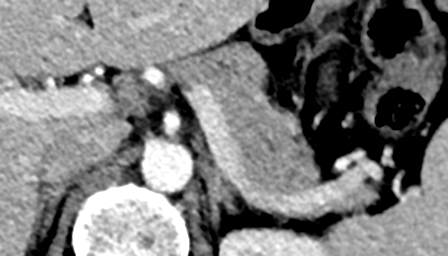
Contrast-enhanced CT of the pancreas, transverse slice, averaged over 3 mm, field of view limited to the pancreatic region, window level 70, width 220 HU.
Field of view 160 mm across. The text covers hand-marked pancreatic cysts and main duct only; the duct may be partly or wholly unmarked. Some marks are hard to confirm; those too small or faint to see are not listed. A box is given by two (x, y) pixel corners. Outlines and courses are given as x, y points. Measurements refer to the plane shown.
No pancreatic cyst is seen on this slice. The main pancreatic duct meets this plane in two places, about 3 mm wide. First duct segment at (221, 65). The second duct segment runs through (263, 138) (273, 150).